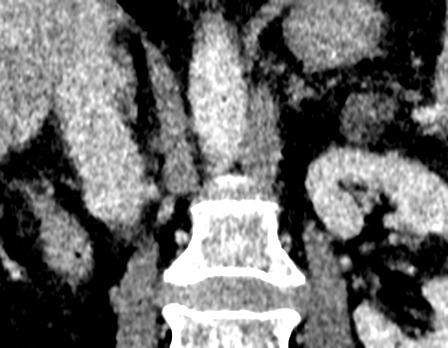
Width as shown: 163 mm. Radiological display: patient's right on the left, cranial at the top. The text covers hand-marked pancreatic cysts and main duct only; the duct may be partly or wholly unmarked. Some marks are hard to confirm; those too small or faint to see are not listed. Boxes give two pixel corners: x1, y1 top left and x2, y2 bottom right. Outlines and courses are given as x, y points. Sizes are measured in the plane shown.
CT of the pancreas, coronal reformatted image, averaged over 2 mm, field limited to the pancreas and its surroundings, abdominal window (level 60, width 250 HU).
Description: Pancreatic cystic lesion, about 14 x 6 mm in this plane. Cyst at x1=343 y1=114 x2=381 y2=133.
IMPRESSION: Cystic lesion in the pancreas.